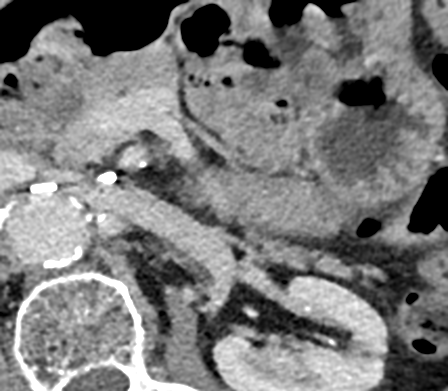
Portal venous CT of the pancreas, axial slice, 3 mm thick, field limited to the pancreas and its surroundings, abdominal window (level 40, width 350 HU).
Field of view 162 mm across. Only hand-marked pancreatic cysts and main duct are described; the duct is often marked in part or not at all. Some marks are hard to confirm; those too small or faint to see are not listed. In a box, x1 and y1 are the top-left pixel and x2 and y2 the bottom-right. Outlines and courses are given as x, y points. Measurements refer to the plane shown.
The main duct crosses this plane, about 3 mm in caliber. Main duct at (122, 92).